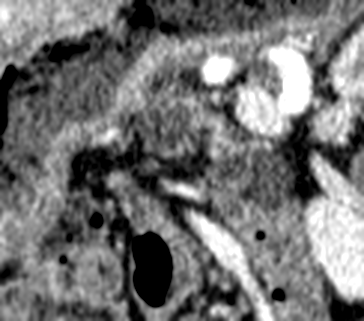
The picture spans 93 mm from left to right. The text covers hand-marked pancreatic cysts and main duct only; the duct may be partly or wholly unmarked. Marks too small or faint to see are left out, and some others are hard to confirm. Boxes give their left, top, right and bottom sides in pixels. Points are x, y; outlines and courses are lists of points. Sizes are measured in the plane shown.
Abdominal CT, portal venous phase, sagittal reconstruction, field limited to the pancreas and its surroundings, soft-tissue window.
{"cysts": "Two pancreatic cystic lesions are seen on this plane. From left to right on the picture: The first measures about 15 by 10 mm. The second is about 2.0 x 1.3 cm.", "measurements": "The first measures about 5 HU. The attenuation of the second is about 5 HU.", "position": "The edge of the first cyst runs through (177, 104) (184, 106) (190, 114) (190, 124) (183, 139) (174, 148) (164, 149) (159, 152) (148, 151) (141, 135) (141, 127) (150, 118) (158, 116) (165, 109). Outline of the second cyst: (260, 152) (276, 153) (284, 163) (290, 166) (291, 185) (278, 203) (260, 201) (256, 192) (259, 178) (254, 172) (226, 172) (217, 166) (225, 160) (246, 161).", "impression": "Two pancreatic cysts in this view."}